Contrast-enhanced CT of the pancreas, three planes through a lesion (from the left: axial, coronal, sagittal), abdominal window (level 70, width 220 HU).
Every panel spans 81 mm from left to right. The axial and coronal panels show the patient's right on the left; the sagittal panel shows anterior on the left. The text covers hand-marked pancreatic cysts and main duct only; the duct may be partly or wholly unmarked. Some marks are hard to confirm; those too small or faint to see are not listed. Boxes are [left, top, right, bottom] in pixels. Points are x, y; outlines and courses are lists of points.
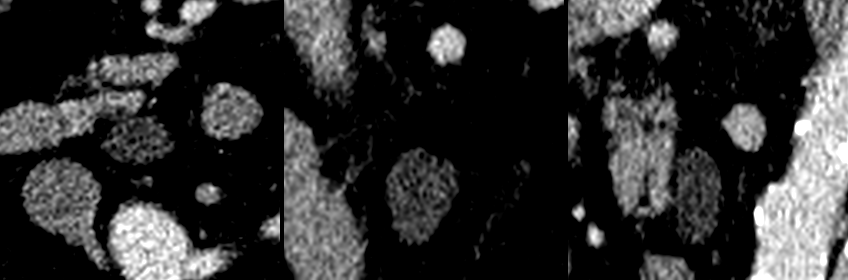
Pancreatic cystic lesion, seen in three planes. Here it spans about 23 mm from side to side, 16 mm from front to back and 30 mm from top to bottom. Volume: about 5.1 mL. It measures about 5 HU. The edge of the cyst on the axial panel runs through 127,114 156,115 175,136 176,145 173,151 167,157 149,165 123,166 107,156 100,149 99,144 110,127 119,118. The edge of the cyst on the coronal panel runs through 414,145 421,146 427,151 455,164 460,170 461,184 459,197 453,208 432,237 420,248 408,248 398,241 392,228 392,214 383,191 385,177 392,168 396,158 405,148. The edge of the cyst on the sagittal panel runs through 691,144 705,148 714,157 718,164 724,185 724,206 719,216 717,226 709,241 701,248 687,247 681,242 674,225 674,212 670,206 675,186 675,176 672,169 673,163 679,153.